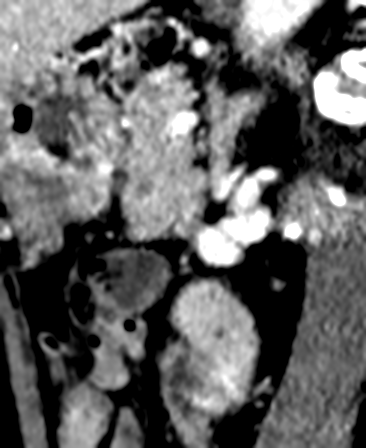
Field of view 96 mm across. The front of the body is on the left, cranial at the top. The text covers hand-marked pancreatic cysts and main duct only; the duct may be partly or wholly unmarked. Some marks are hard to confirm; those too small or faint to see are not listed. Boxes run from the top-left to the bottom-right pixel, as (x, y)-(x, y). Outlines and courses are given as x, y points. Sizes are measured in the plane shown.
Portal venous phase CT of the upper abdomen, sagittal reformat, 2 mm thick, field limited to the pancreas and its surroundings, window level 70, width 220 HU.
On this image: No pancreatic cyst is seen on this plane. The main duct crosses this plane, about 3 mm wide. Main duct: (142, 188).
Summary: Main duct up to about 3 mm wide where seen.